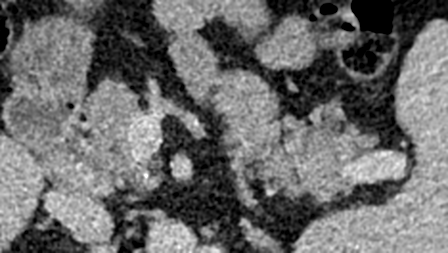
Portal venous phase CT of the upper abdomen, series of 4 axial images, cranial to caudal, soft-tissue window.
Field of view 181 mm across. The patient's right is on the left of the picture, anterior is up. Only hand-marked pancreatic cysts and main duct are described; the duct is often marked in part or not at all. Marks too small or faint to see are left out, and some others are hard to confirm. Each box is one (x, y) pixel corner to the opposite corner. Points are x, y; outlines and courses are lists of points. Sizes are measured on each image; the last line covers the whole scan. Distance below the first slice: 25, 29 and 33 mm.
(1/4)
A cystic lesion is seen in the pancreas; it measures about 7 by 4 mm here. Position of the cyst: (108, 144) to (123, 156).
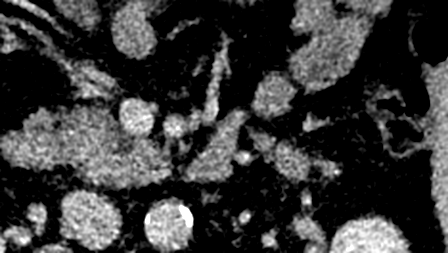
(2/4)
This slice shows a cystic lesion in the pancreas, about 13 x 9 mm. It measures about 10 HU, against about 65 HU in the tissue around it. Cyst: (112, 124) to (133, 154).
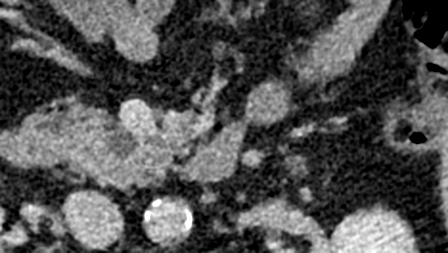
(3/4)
There is a pancreatic cystic lesion, measuring about 18 x 11 mm on this slice. Its attenuation is about 10 HU; the surrounding tissue measures about 80 HU. Position of the cyst: (104, 117) to (137, 157).
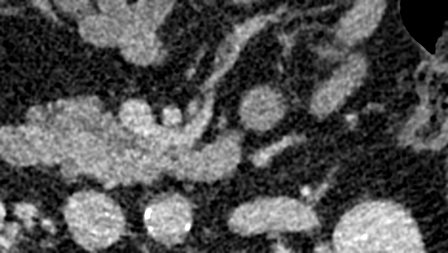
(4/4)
Pancreatic cystic lesion, about 8 x 4 mm in this plane. Cyst at (115, 138) to (133, 149).
Conclusion: Two pancreatic cysts; the largest measures up to 20 mm.